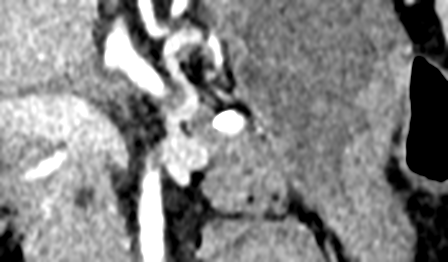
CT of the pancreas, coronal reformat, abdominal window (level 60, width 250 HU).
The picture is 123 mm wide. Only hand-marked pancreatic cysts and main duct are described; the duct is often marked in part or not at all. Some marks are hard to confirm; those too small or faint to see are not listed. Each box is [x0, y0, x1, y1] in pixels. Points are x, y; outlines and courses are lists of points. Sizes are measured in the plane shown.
Description: This plane shows a cystic lesion in the pancreas, about 8 by 7 mm. It measures about 20 HU. The main pancreatic duct is cut across, about 3 mm in diameter. Position of the cyst: [73, 184, 95, 210]. Position of the main duct: (248, 169).
Summary: Pancreatic cystic lesion. Main duct up to about 3 mm wide where seen.